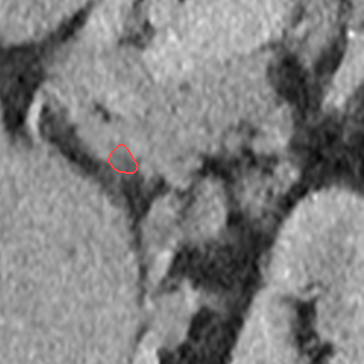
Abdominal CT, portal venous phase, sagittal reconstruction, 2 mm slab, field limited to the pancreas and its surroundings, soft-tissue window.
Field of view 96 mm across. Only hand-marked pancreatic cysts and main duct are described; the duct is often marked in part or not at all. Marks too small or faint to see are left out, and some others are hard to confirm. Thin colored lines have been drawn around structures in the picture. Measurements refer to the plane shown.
{"outlines": "The red outline marks a pancreatic cyst.", "cysts": "There is a pancreatic cystic lesion, measuring about 8 by 6 mm on this plane.", "impression": "Pancreatic cystic lesion."}